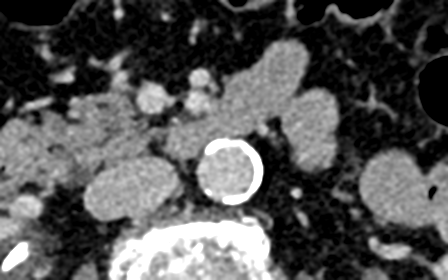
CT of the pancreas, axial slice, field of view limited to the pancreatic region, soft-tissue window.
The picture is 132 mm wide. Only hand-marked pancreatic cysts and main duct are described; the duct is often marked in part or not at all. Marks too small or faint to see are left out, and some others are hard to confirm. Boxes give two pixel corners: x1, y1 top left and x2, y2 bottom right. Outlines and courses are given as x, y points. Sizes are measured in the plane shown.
- Cysts: This slice shows a cystic lesion in the pancreas, about 6 by 4 mm.
- Position: Cyst: x1=67 y1=167 x2=87 y2=183.
- Impression: Pancreatic cystic lesion.